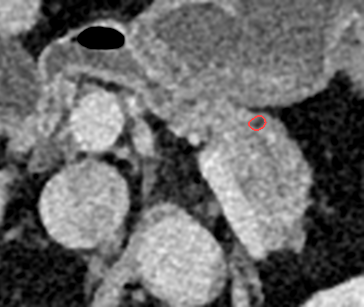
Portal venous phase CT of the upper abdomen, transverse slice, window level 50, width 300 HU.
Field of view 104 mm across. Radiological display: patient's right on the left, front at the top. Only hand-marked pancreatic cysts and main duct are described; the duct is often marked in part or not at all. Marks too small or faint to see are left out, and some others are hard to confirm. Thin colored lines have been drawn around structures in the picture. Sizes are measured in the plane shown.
Findings: The red outline marks a pancreatic cyst. A cyst is seen in the pancreas; it measures about 4 mm here.
Impression: Pancreatic cyst, up to 4 mm.